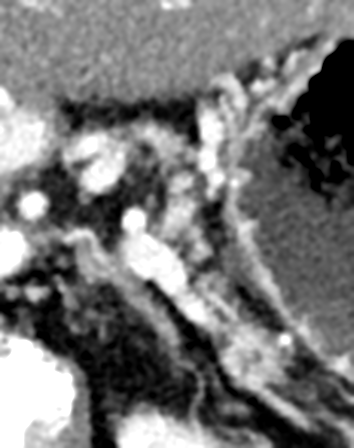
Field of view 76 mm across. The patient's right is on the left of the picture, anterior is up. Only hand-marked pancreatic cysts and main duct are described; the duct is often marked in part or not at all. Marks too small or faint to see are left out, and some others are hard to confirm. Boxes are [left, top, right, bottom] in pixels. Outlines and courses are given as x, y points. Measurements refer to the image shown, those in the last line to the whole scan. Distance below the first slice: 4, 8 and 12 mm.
Portal venous CT of the pancreas, 4 axial slices from top to bottom, soft-tissue window.
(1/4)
This slice does not pass through a cyst. The main duct crosses this plane, about 2 mm wide. Main duct: (255, 356).
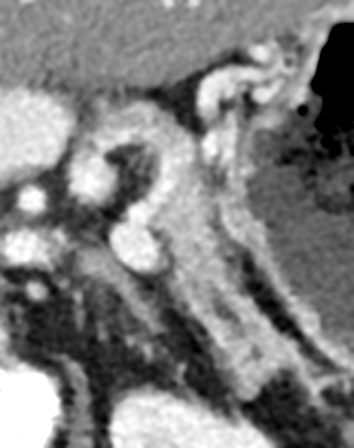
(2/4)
The main pancreatic duct meets this plane in two places, 3 to 5 mm in caliber. The first duct segment runs through 213,291 241,334. Second duct segment: (255, 354).
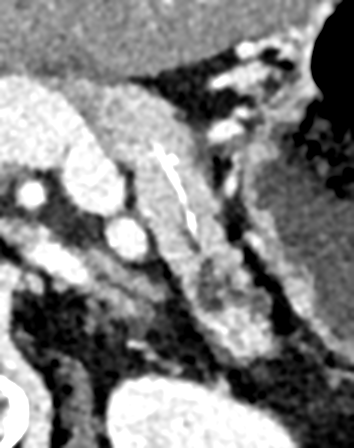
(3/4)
There is a pancreatic cystic lesion, measuring about 8 x 5 mm on this slice. The main duct can be followed for about 20 mm on this slice, 3 to 5 mm in diameter. Cyst at [234, 291, 269, 313]. Course of the main duct: 186,233 206,267 214,305.
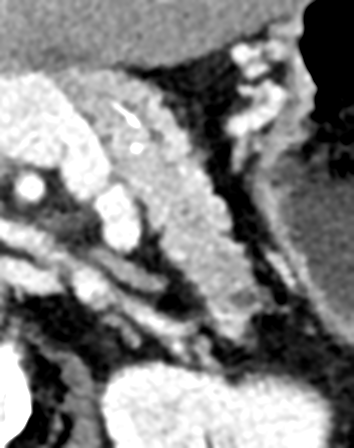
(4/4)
There is a pancreatic cystic lesion, measuring about 6 by 4 mm on this slice. The main duct is cut in two separate segments on this slice, about 3 mm wide. Cyst at [230, 291, 255, 307]. First duct segment: (128, 106). Position of the second duct segment: (157, 137).
IMPRESSION: Pancreatic cystic lesion, up to 12 mm. Main pancreatic duct up to about 5 mm.